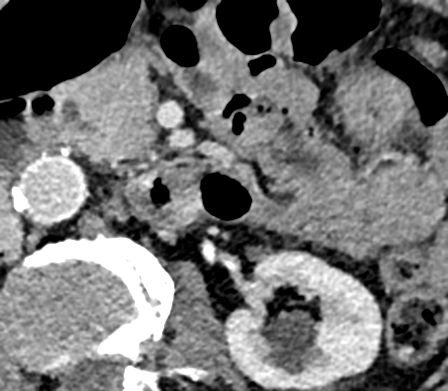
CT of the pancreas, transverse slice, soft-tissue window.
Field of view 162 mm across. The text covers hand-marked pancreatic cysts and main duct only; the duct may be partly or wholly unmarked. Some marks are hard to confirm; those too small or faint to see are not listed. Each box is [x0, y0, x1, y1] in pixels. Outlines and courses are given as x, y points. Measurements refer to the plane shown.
There is a pancreatic cystic lesion, measuring about 8 x 6 mm on this slice. Its attenuation is about 30 HU; the surrounding tissue measures about 100 HU. The main pancreatic duct is cut across, about 4 mm in caliber. Cyst: [61, 101, 78, 121]. Main duct: (84, 125).